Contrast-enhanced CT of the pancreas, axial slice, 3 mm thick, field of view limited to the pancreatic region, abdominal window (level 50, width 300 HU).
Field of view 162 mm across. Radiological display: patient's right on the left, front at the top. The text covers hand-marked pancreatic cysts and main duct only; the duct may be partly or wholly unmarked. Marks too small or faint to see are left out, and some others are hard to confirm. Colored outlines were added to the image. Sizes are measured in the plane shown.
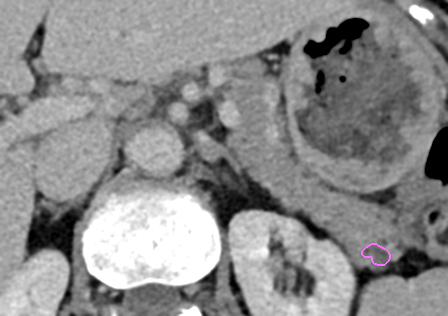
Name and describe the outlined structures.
The structure outlined in pink is a cystic lesion of the pancreas. A cystic lesion is seen in the pancreas; it measures about 10 x 6 mm here.